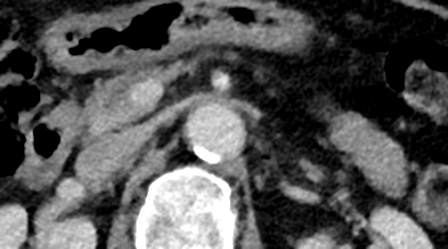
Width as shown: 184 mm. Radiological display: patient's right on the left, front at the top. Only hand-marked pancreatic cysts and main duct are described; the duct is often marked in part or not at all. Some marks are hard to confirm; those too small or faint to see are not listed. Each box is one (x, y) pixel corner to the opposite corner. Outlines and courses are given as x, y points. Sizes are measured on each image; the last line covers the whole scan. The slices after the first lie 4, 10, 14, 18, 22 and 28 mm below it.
CT of the pancreas, series of 7 axial images, cranial to caudal, soft-tissue window.
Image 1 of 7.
This slice does not pass through a cyst. The main duct can be followed for about 11 mm on this slice, about 3 mm in caliber. Course of the main duct: 108,105 120,91.
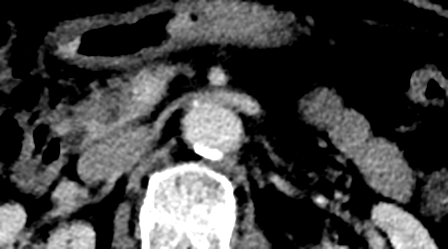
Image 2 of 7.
This slice does not pass through a cyst. The main duct crosses this plane, about 4 mm in diameter. Main duct: (114, 111).
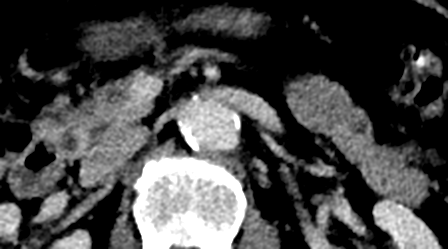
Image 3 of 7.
This slice does not pass through a cyst. The main duct crosses this plane, about 4 mm in diameter. Main duct at (104, 126).
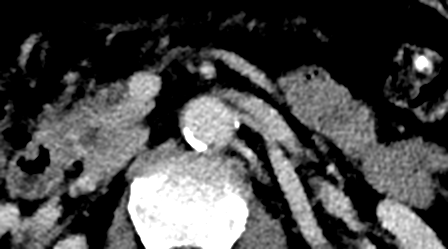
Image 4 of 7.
No pancreatic cyst is seen on this slice. The main pancreatic duct is cut across, about 5 mm in caliber. Main duct at (88, 138).
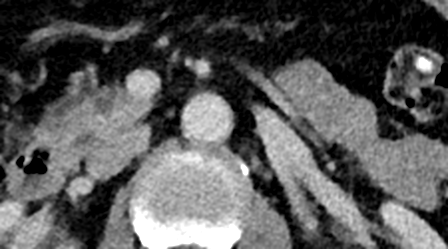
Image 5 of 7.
This slice does not pass through a cyst. The main duct crosses this plane, about 5 mm wide. Position of the main duct: (83, 139).
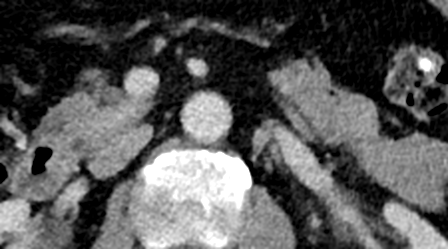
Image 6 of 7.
The main duct crosses this plane, about 5 mm in caliber. Main duct at (77, 144).
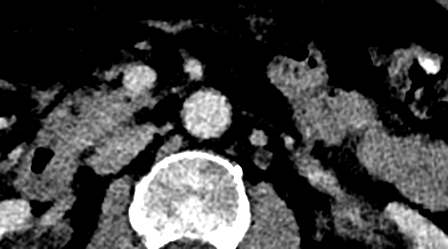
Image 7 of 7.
Two pancreatic cystic lesions are seen on this slice. From left to right on the picture: The first is about 4 mm. The second is about 4 mm. Position of the first cyst: (75, 111). Second cyst: (126, 99).
Impression: Two pancreatic cysts; the largest measures up to 8 mm. Main pancreatic duct up to about 5 mm.